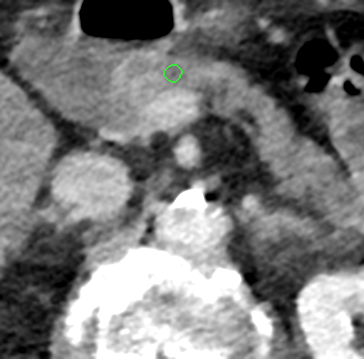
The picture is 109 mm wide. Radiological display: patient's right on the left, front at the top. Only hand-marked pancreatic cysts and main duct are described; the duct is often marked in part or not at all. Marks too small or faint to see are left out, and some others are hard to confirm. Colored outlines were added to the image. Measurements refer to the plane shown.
Portal venous CT of the pancreas, axial slice, 3 mm slab, field limited to the pancreas and its surroundings, window level 40, width 350 HU.
FINDINGS: The green outline marks a pancreatic cyst. This slice shows a cyst in the pancreas, about 5 mm.
Summary: Pancreatic cyst.